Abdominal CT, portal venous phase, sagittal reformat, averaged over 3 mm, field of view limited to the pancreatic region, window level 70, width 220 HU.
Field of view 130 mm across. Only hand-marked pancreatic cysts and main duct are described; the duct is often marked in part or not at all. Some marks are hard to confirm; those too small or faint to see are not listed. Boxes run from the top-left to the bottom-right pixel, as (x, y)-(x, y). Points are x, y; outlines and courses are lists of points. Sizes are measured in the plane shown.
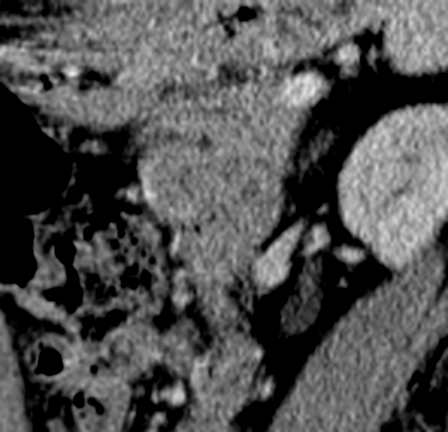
- Cysts: This plane does not pass through a cyst.
- Main duct: The main pancreatic duct is cut across, about 2 mm in caliber.
- Position: Main duct at (220, 110).
- Impression: Main pancreatic duct up to about 2 mm in this view.